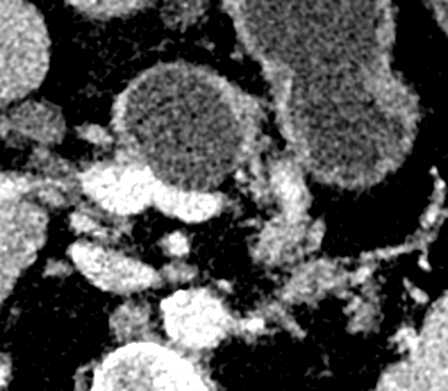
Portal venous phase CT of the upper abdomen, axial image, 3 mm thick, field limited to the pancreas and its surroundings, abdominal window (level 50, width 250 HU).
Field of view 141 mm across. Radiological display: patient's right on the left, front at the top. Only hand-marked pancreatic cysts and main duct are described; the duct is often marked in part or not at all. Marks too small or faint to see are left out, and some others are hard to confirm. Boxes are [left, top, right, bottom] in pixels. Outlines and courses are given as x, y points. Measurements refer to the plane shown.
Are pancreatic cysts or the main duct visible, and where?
Pancreatic cyst, about 41 by 31 mm in this plane. Its attenuation is about 10 HU. The edge of the cyst runs through 177,67 203,78 217,89 222,98 231,108 242,136 240,147 229,171 216,184 198,190 185,190 163,181 144,156 137,143 129,135 123,119 128,96 132,90 153,72.